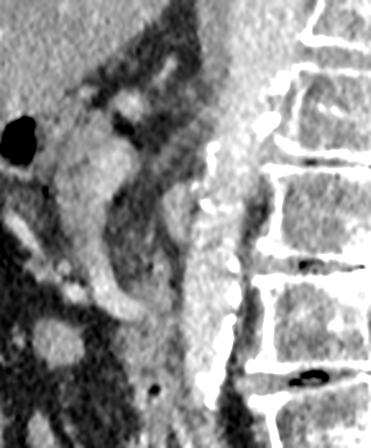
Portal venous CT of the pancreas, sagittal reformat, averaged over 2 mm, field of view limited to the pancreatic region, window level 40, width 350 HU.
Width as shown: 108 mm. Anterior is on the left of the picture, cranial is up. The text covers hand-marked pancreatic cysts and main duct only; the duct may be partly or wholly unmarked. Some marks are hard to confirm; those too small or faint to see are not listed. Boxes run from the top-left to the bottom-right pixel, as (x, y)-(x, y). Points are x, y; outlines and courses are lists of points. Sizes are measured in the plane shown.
Findings: A cystic lesion is seen in the pancreas; it measures about 8 x 4 mm here. Outline of the cyst: (83, 157) (86, 157) (88, 162) (81, 168) (77, 176) (70, 179) (67, 174) (67, 168) (80, 161).
Summary: Cystic lesion in the pancreas.